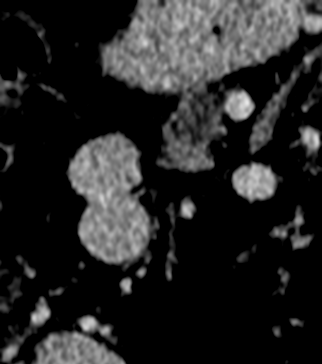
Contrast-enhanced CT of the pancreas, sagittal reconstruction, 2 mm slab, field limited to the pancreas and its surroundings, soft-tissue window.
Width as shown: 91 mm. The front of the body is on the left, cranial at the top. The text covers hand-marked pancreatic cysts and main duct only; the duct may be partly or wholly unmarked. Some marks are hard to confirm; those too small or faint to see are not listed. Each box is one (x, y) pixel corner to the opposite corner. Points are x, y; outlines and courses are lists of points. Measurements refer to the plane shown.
On this image: There is a pancreatic cystic lesion, measuring about 17 x 12 mm on this plane. Its attenuation is about 0 HU. Cyst at (169, 91) to (217, 147).
Summary: 17 mm cystic lesion in the pancreas.